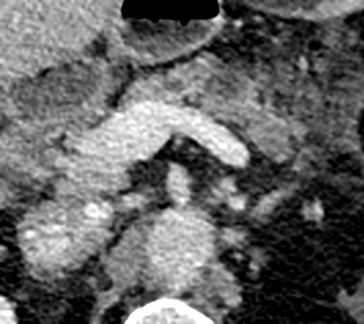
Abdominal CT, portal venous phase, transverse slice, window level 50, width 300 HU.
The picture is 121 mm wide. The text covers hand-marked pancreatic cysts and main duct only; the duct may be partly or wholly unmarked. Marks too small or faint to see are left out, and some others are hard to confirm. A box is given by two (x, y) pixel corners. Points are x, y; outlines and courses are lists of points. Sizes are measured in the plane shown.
A cystic lesion is seen in the pancreas; it measures about 13 x 12 mm here. The main pancreatic duct is cut across, about 3 mm wide. Cyst at (205, 63)-(240, 99). Main duct at (171, 86).